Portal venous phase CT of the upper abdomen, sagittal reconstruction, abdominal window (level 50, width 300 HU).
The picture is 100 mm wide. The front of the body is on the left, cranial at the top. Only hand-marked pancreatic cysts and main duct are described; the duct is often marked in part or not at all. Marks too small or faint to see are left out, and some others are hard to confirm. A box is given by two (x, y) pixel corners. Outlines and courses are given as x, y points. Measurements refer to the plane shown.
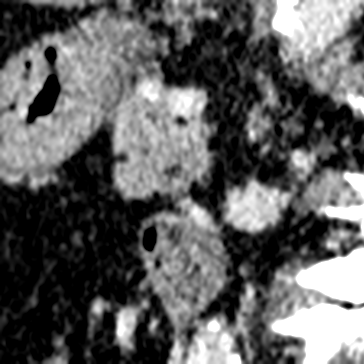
The main pancreatic duct is cut across, about 2 mm in diameter. Main duct at (144, 149).